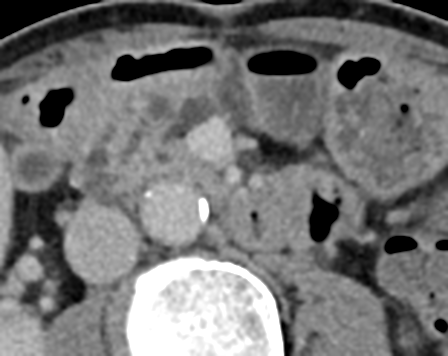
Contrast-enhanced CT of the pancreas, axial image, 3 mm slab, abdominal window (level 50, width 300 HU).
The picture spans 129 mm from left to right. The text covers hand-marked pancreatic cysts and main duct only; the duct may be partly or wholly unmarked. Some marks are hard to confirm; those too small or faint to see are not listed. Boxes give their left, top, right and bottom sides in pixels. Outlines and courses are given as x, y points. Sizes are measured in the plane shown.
Findings: A single pancreatic lesion appears as two separate cystic areas that join on other planes. From left to right on the picture: The first is about 5 mm. The second measures about 17 by 7 mm. First part: left=151, top=99, right=164, bottom=115. The edge of the second part runs through (189, 99) (203, 99) (212, 107) (212, 111) (205, 118) (183, 131) (174, 139) (166, 141) (164, 139) (165, 131) (178, 118) (180, 111).
Summary: Cyst in the pancreas.